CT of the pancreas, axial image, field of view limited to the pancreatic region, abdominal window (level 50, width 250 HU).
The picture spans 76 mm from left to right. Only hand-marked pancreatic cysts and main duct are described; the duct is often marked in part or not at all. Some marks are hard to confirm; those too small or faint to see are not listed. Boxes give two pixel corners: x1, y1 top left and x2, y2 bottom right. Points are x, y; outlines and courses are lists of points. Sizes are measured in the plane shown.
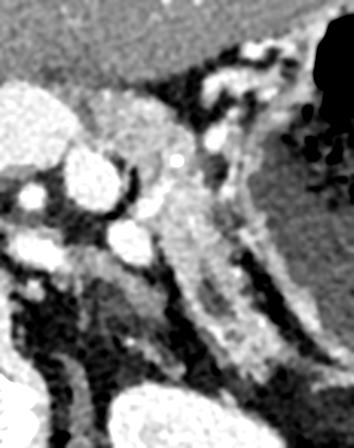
- Cysts: A cystic lesion is seen in the pancreas; it measures about 6 x 3 mm here.
- Main duct: The main duct is cut in two separate segments on this slice, 3 to 5 mm in diameter.
- Position: Cyst: x1=242 y1=286 x2=266 y2=304. First duct segment at (209, 292). Position of the second duct segment: (232, 334).
- Impression: Cystic lesion in the pancreas. Main duct up to about 5 mm wide where seen.